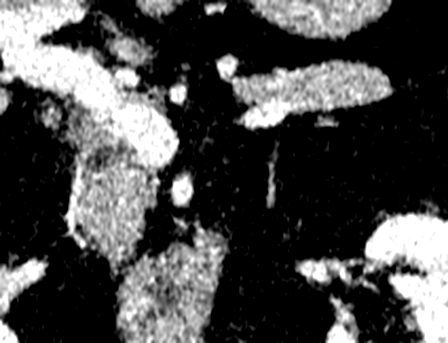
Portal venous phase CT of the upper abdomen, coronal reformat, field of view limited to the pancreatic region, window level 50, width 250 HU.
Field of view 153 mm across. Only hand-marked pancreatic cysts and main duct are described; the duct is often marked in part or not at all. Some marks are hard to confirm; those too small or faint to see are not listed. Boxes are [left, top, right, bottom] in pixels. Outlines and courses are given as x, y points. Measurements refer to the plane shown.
Findings: This plane shows a cyst in the pancreas, about 17 x 7 mm. It measures about 10 HU, against about 100 HU in the tissue around it. Outline of the cyst: 119,143 122,143 129,151 133,152 130,160 123,158 116,163 106,166 89,166 87,164 90,157 98,147 106,146 114,148.
Impression: Cyst in the pancreas.